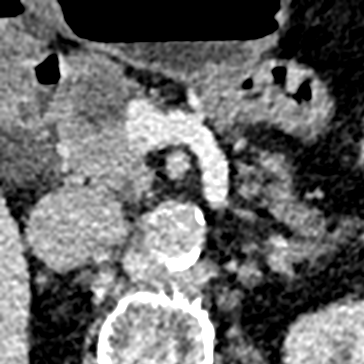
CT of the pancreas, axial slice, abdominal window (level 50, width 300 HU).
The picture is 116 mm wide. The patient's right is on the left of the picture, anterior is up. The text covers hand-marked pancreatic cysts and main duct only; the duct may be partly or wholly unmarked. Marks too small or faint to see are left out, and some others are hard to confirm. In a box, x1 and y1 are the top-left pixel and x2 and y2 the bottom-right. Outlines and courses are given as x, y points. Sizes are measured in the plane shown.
Findings: This slice shows a cyst in the pancreas, about 2.2 x 1.5 cm. Its attenuation is about 30 HU; the surrounding tissue measures about 70 HU. Cyst: x1=77 y1=66 x2=125 y2=132.
Conclusion: Pancreatic cyst.